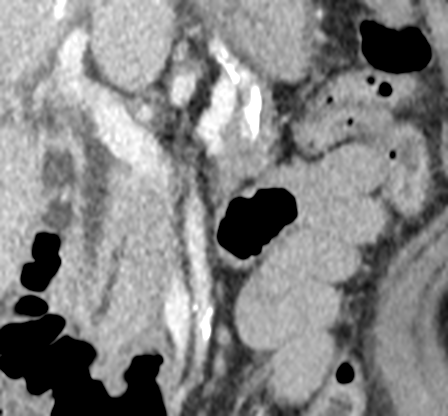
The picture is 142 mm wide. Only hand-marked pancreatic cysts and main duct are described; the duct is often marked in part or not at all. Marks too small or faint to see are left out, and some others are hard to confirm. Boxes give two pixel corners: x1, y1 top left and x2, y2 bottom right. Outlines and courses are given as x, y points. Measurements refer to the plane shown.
Abdominal CT, portal venous phase, coronal reconstruction, averaged over 3 mm, field of view limited to the pancreatic region, soft-tissue window.
This plane does not pass through a cyst. The main duct is cut in two separate segments on this plane, about 4 mm wide. Course of the first duct segment: 94,320 106,296 113,273. Second duct segment at (118, 253).